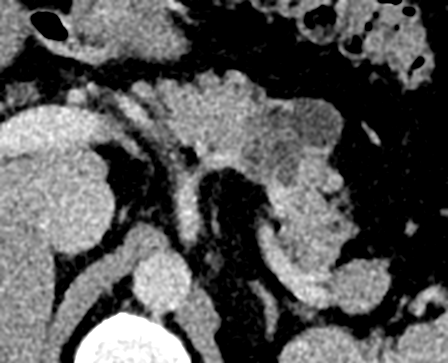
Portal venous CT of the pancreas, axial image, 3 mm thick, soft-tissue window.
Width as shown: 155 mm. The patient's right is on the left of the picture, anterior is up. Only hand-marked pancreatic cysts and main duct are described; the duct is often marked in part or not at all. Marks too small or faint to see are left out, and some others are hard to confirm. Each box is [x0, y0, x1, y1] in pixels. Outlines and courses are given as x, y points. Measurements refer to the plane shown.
{"cysts": "A cyst is seen in the pancreas; it measures about 38 by 23 mm here.", "measurements": "It measures about 15 HU.", "position": "Position of the cyst: [242, 98, 340, 185].", "impression": "Pancreatic cyst."}